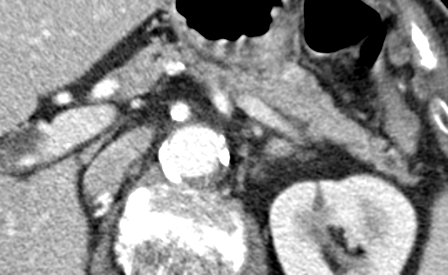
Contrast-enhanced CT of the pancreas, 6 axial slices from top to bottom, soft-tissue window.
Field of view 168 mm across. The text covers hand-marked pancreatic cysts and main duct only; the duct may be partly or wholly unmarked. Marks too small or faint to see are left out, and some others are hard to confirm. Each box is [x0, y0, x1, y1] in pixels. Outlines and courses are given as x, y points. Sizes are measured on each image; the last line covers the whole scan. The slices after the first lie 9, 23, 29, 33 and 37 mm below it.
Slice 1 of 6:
Two pancreatic cystic lesions are seen on this slice. From left to right on the picture: The first is about 4 mm. The second measures about 4 mm. First cyst at (222, 81). Second cyst: (389, 161).
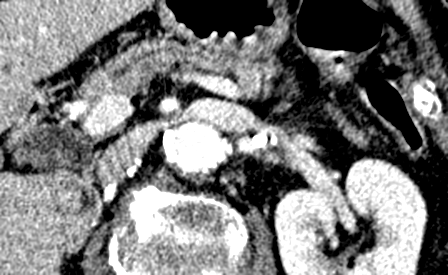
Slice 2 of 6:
No pancreatic cyst is seen on this slice. The main pancreatic duct runs in this plane for about 20 mm, about 3 mm in caliber. The main duct runs through 116,74 134,60 155,51.
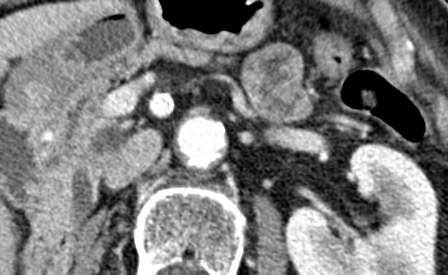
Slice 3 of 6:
This slice shows a cystic lesion in the pancreas, about 14 x 10 mm. The main duct can be followed for about 20 mm on this slice, about 4 mm wide. Cyst: [93, 125, 125, 153]. Course of the main duct: 67,143 73,121 82,101.
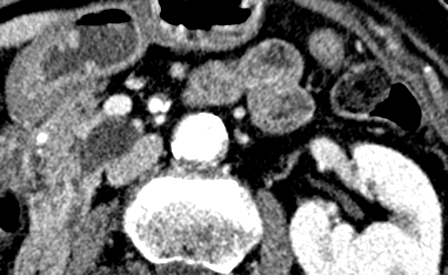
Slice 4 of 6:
This slice shows a cystic lesion in the pancreas, about 24 by 15 mm. It measures about 10 HU. The main duct crosses this plane, about 4 mm in caliber. Cyst: [79, 119, 137, 170]. Main duct at (75, 183).
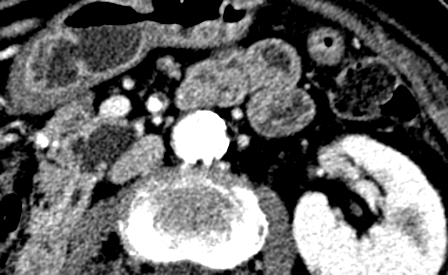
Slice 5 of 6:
Pancreatic cystic lesion, about 2.4 x 1.3 cm in this plane. Its attenuation is about 10 HU; the surrounding tissue measures about 85 HU. The main pancreatic duct is cut across, about 4 mm in caliber. Position of the cyst: [82, 124, 133, 172]. Main duct at (76, 194).
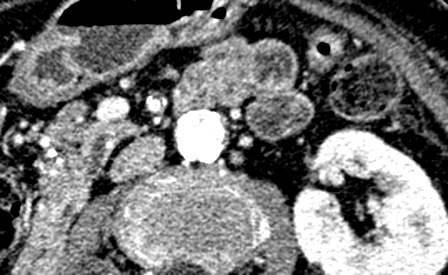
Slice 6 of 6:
There is a pancreatic cystic lesion, measuring about 15 by 5 mm on this slice. The main duct crosses this plane, about 4 mm in diameter. Cyst: [89, 136, 104, 173]. Main duct: (67, 211).
Impression: The largest cystic lesion measures up to 28 mm. The main duct measures up to about 4 mm.